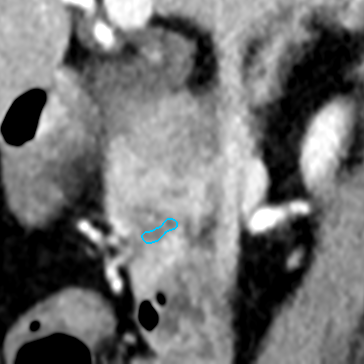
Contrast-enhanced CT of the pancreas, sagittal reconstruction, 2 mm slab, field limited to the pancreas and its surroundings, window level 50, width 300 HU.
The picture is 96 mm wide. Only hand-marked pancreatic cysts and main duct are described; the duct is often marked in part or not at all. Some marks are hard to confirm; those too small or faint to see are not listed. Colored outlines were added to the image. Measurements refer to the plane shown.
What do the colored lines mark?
The blue outline marks a pancreatic cyst. A cystic lesion is seen in the pancreas; it measures about 10 by 3 mm here.